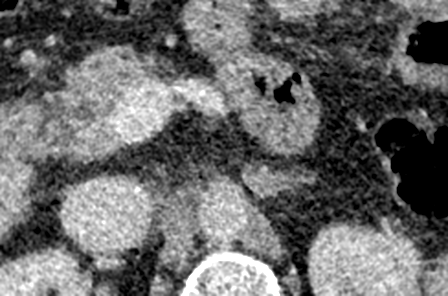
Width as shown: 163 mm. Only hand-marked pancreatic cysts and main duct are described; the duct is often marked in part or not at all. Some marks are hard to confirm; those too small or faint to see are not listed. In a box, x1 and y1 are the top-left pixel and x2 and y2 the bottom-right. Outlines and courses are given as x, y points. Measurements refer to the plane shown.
Contrast-enhanced CT of the pancreas, transverse slice, soft-tissue window.
Findings: A cystic lesion is seen in the pancreas; it measures about 6 mm here. Position of the cyst: x1=73 y1=105 x2=89 y2=119.
IMPRESSION: Cystic lesion in the pancreas.